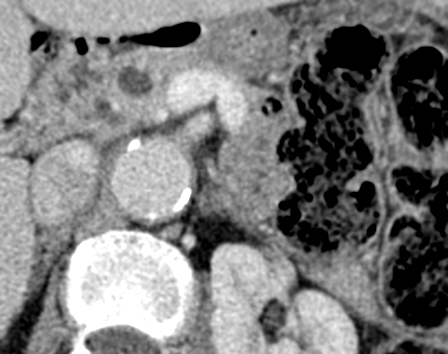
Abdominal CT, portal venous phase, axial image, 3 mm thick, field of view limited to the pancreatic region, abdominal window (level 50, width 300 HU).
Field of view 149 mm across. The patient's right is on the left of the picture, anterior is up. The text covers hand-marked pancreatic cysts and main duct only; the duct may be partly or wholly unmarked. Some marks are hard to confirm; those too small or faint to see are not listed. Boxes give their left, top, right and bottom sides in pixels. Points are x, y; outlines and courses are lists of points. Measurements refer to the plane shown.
FINDINGS: A cyst is seen in the pancreas; it measures about 13 by 10 mm here. It measures about 10 HU. Cyst at left=117, top=66, right=151, bottom=96.
Summary: Pancreatic cyst.